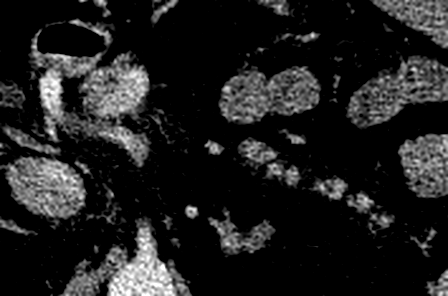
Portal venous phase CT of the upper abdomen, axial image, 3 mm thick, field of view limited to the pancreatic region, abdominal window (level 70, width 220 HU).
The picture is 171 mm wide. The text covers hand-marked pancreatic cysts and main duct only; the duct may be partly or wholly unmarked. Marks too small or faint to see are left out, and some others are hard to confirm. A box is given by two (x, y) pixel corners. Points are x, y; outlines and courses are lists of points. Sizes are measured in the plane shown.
No pancreatic cyst is seen on this slice. The main pancreatic duct is cut across, about 3 mm in diameter. Position of the main duct: (111, 78).